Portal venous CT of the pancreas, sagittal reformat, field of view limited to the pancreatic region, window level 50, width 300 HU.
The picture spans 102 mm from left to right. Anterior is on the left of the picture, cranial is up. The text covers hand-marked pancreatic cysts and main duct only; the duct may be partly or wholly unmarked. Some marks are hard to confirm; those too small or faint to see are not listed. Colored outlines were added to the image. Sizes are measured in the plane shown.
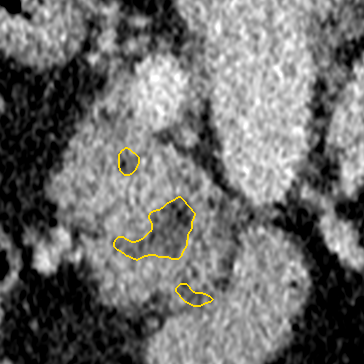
The structures outlined in yellow are cystic lesions of the pancreas. Three cystic areas are seen in the pancreas on this plane. From left to right on the picture: The first is about 7 by 5 mm. The second is about 24 by 14 mm. The third measures about 10 x 4 mm. The second and third belong to a single lesion that the plane cuts more than once. The attenuation of the second is about 10 HU.